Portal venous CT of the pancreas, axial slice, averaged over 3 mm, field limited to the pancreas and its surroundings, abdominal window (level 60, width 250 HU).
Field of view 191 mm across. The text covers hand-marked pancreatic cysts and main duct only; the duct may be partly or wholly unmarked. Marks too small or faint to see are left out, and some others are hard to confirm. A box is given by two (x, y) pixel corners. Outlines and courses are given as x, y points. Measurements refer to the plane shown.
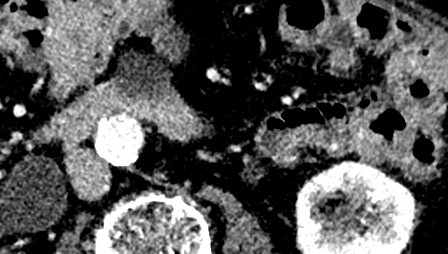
{"cysts": "A cystic lesion is seen in the pancreas; it measures about 27 x 21 mm here.", "position": "The edge of the cyst runs through (128, 48) (136, 48) (145, 54) (155, 55) (159, 59) (163, 67) (163, 77) (165, 81) (165, 91) (163, 96) (160, 99) (156, 101) (140, 98) (136, 99) (129, 97) (121, 90) (115, 82) (114, 71) (117, 66) (116, 58) (122, 50).", "impression": "Pancreatic cystic lesion."}